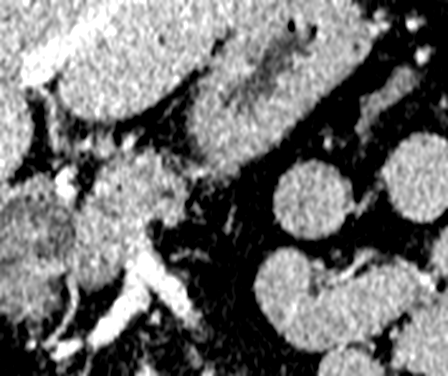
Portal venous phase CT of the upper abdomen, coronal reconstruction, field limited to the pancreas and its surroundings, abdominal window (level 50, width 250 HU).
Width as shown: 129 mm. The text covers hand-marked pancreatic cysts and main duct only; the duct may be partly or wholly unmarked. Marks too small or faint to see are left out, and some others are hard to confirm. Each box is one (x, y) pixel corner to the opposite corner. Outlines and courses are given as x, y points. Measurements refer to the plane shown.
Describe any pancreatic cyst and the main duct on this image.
There is a pancreatic cystic lesion, measuring about 4 mm on this plane. Cyst at (166, 193).